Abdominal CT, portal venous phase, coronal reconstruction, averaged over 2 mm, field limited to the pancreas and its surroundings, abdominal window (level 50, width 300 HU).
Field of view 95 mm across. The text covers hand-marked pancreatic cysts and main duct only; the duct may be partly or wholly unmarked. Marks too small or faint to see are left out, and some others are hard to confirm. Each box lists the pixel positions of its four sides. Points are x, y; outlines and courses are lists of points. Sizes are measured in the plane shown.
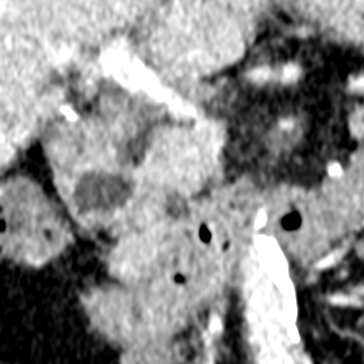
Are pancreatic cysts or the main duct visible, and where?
A cyst is seen in the pancreas; it measures about 1.7 x 1.1 cm here. It measures about 15 HU. Outline of the cyst: (89, 170) (98, 170) (109, 175) (121, 175) (131, 180) (133, 182) (131, 195) (122, 205) (110, 210) (94, 208) (79, 210) (73, 200) (72, 192) (77, 179).